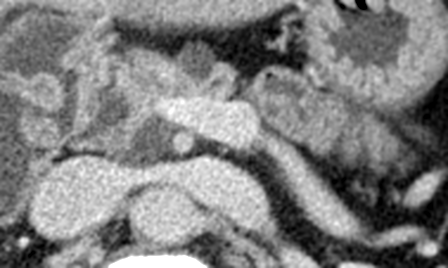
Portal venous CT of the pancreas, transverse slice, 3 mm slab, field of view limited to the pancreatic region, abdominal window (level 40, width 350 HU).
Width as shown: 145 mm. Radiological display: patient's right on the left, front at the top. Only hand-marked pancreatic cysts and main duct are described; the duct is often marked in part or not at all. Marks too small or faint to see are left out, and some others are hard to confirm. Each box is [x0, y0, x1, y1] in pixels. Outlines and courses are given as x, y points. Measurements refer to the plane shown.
FINDINGS: This slice shows two cysts in the pancreas. From left to right on the picture: The first measures about 1.5 x 1.0 cm. The second measures about 14 by 12 mm. The attenuation of the second is about 10 HU. The main duct crosses this plane, about 3 mm in diameter. First cyst at [132, 117, 174, 153]. Position of the second cyst: [178, 40, 214, 82]. Main duct at (217, 82).
Conclusion: Two pancreatic cysts in this view. Main pancreatic duct up to about 3 mm in this view.